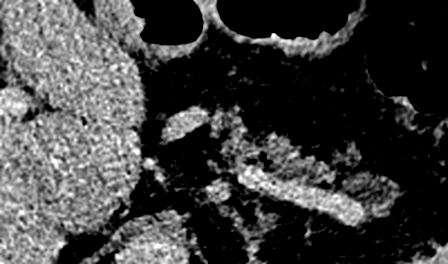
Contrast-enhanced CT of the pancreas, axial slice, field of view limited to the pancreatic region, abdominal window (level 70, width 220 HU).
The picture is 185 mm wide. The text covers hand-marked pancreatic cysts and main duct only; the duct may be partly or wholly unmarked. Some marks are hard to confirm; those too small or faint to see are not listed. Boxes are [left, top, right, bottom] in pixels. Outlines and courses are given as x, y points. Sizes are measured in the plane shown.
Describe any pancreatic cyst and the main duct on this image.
There is a pancreatic cyst, measuring about 19 x 12 mm on this slice. It measures about 5 HU. Outline of the cyst: 375,177 379,178 391,186 392,191 390,197 379,205 374,203 364,204 357,200 350,192 348,187 348,180 350,178 356,178 357,180 358,178 362,178 366,180.